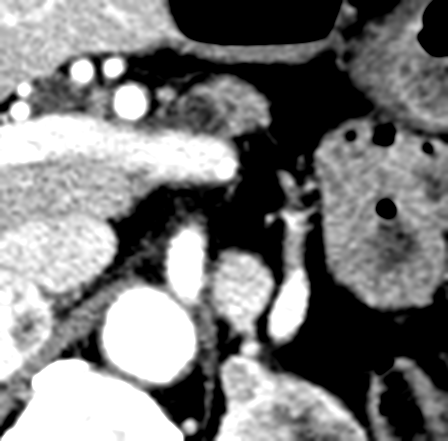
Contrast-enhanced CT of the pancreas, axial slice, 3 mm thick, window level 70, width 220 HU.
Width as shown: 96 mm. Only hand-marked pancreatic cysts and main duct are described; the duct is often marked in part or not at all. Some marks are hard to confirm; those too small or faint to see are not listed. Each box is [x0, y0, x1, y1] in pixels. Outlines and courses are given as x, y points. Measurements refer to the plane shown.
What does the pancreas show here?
This slice shows a cyst in the pancreas, about 12 x 9 mm. Its attenuation is about 15 HU. The main pancreatic duct is cut across, about 2 mm wide. Outline of the cyst: 190,95 203,95 214,103 224,119 224,127 219,133 192,134 171,123 171,111 179,107. Position of the main duct: (230, 107).